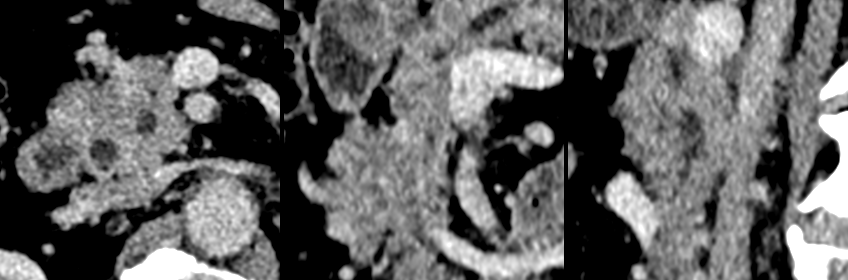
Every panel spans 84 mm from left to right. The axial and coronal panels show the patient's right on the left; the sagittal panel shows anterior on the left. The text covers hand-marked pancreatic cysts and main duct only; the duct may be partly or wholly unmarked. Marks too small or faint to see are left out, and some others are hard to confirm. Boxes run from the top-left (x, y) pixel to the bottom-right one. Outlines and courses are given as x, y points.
Contrast-enhanced CT of the pancreas, three planes through a lesion (from the left: axial, coronal, sagittal), abdominal window (level 70, width 220 HU).
Pancreatic cystic lesion, seen in three planes. On these planes it measures about 3 mm transverse, 2 mm anteroposterior and 5 mm craniocaudal. The main duct can be seen on the coronal and sagittal panels, 3 to 6 mm in caliber. The lesion lies about 7 mm from the main pancreatic duct. Position of the cyst on the axial panel: (152, 92). Position of the cyst on the coronal panel: (430, 138). Cyst on the sagittal panel: (661, 124).